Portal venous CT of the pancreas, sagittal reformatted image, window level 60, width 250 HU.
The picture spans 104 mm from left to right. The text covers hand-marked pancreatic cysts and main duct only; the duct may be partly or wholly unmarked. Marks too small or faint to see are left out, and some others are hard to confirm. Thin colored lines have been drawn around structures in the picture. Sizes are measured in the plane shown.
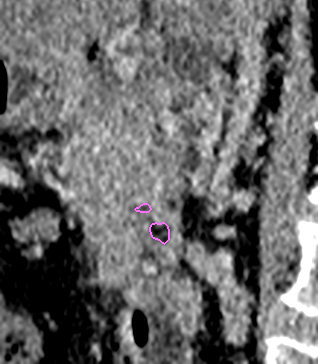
The structures outlined in pink are cystic lesions of the pancreas. There are two pancreatic cysts in view. From left to right on the picture: The first measures about 5 mm. The second measures about 7 by 6 mm.